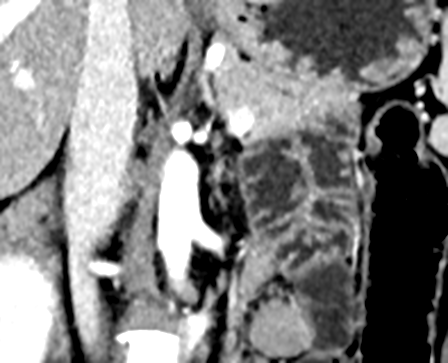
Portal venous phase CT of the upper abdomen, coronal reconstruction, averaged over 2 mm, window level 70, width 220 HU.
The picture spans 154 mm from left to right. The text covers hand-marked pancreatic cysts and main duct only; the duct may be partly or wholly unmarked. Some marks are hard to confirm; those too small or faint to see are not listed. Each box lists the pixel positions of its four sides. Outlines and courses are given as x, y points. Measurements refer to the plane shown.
On this image: No pancreatic cyst is seen on this plane. The main duct can be followed for about 6 mm on this plane, about 2 mm in caliber. Course of the main duct: (281, 91) (288, 93).
Summary: Main pancreatic duct up to about 2 mm in this view.